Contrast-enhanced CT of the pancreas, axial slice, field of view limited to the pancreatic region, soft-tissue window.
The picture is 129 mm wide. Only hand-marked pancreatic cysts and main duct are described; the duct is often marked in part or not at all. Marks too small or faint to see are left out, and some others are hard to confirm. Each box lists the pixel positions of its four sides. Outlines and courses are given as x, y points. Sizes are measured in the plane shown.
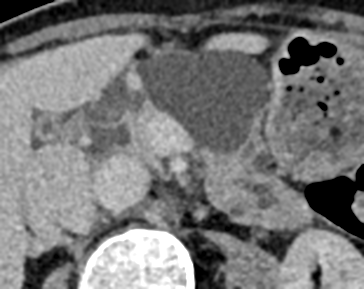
Four pancreatic cysts are seen on this slice. They are listed from left to right, the upper first where one lies above another. The first is about 6.9 x 3.9 cm. The second measures about 3 mm. The third is about 7 by 6 mm. The fourth is about 10 x 6 mm. The attenuation of the first is about 10 HU; the surrounding tissue measures about 75 HU. The attenuation of the third is about 5 HU. The distance from the third to the main pancreatic duct is about 4 mm. The fourth measures about 20 HU. The fourth comes within 1 mm of the main duct here. The main pancreatic duct runs in this plane for about 12 mm, about 4 mm in diameter. The edge of the first cyst runs through (213, 50) (249, 54) (269, 76) (269, 97) (236, 151) (217, 154) (201, 148) (146, 97) (136, 111) (102, 124) (124, 126) (125, 143) (104, 152) (91, 149) (85, 106) (97, 101) (114, 77) (121, 74) (130, 91) (143, 93) (142, 69) (150, 59). Position of the second cyst: (237, 211). Third cyst at left=255, top=155, right=274, bottom=171. The edge of the fourth cyst runs through (258, 186) (268, 186) (271, 189) (275, 199) (275, 202) (271, 208) (264, 209) (258, 204) (255, 192) (255, 189). The main duct runs through (239, 181) (262, 184).